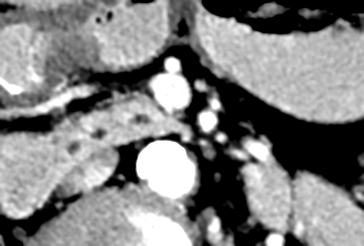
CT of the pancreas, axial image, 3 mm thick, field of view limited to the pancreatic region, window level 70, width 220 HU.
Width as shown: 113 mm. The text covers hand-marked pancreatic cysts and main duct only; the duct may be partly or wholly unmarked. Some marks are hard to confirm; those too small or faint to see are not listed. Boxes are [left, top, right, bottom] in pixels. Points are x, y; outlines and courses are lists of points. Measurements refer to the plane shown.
- Cysts: A cystic lesion is seen in the pancreas; it measures about 6 by 4 mm here.
- Measurements: The distance from it to the main pancreatic duct is about 9 mm.
- Main duct: The main duct crosses this plane, about 3 mm in diameter.
- Position: Position of the cyst: [131, 114, 149, 125]. Position of the main duct: (99, 133).
- Impression: Pancreatic cystic lesion. Main pancreatic duct up to about 3 mm in this view.